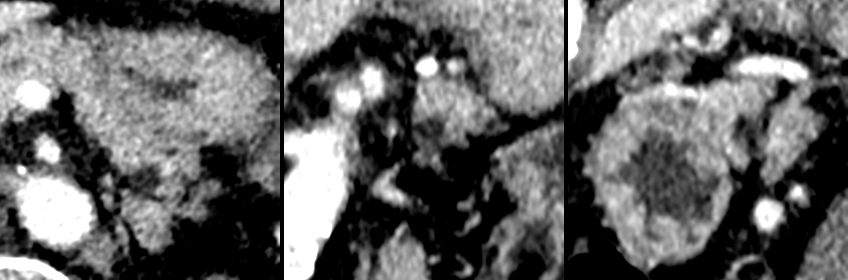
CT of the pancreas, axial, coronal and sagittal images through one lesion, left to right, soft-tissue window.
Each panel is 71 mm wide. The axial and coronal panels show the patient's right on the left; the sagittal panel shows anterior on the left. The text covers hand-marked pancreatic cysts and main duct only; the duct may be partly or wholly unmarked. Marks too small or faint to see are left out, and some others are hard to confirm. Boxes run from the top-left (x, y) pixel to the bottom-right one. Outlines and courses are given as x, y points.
Findings: All three panels show a cyst in the pancreas. Dimensions on these planes: 9 (transverse) x 9 (AP) x 9 (craniocaudal) mm. It measures about 0 HU. The main pancreatic duct is visible on the axial panel, about 2 mm wide. The edge of the cyst on the axial panel runs through 151,162 159,166 163,177 163,183 154,192 138,187 129,178 132,168. Outline of the cyst on the coronal panel: 438,112 445,114 447,117 447,137 444,143 430,147 413,140 412,135 415,124 420,119. Outline of the cyst on the sagittal panel: 757,113 761,114 764,119 759,130 760,136 757,145 747,147 735,143 730,129 734,119 740,114.
Conclusion: 9 mm cyst in the pancreas.